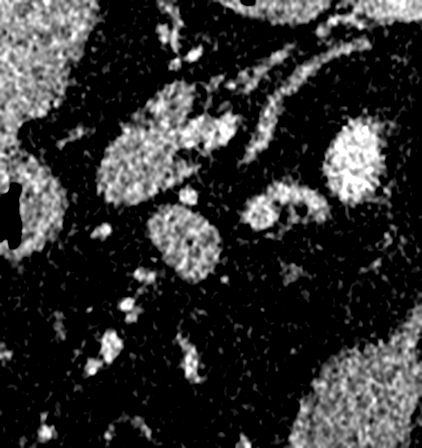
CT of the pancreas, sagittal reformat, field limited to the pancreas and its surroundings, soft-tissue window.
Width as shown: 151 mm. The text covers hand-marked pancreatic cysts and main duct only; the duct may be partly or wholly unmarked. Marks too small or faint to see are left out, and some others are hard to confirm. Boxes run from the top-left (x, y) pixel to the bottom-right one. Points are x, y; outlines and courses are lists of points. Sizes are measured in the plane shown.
Findings: A cyst is seen in the pancreas; it measures about 7 by 4 mm here. Cyst at (128, 115) to (146, 127).
Summary: 7 mm cyst in the pancreas.